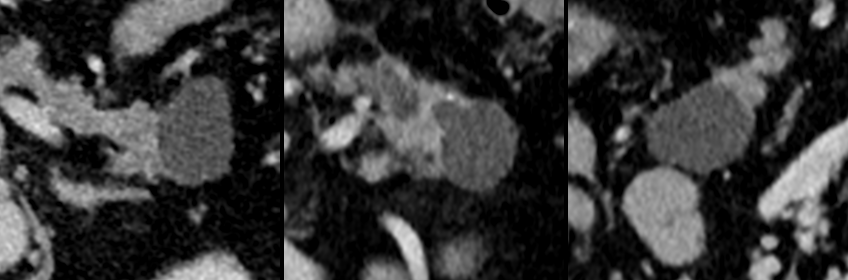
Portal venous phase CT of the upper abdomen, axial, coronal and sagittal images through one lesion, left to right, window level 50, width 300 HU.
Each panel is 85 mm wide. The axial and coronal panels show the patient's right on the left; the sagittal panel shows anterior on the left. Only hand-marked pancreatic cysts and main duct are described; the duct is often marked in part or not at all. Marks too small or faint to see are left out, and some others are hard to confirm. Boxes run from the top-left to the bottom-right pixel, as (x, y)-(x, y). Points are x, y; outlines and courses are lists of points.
On this image: All three panels show a cyst in the pancreas. Dimensions on these planes: 26 (transverse) x 33 (AP) x 29 (craniocaudal) mm. The panels also cut one other cyst. The attenuation of the central lesion is about 0 HU. The edge of the cyst on the axial panel runs through (205, 76) (218, 78) (228, 89) (234, 149) (225, 172) (213, 179) (188, 181) (178, 177) (166, 168) (160, 159) (157, 136) (158, 115) (172, 95) (187, 80). Outline of the cyst on the coronal panel: (440, 102) (459, 107) (467, 107) (471, 105) (485, 106) (493, 112) (506, 116) (507, 124) (516, 143) (517, 153) (512, 168) (493, 186) (492, 192) (483, 195) (467, 188) (459, 187) (446, 173) (440, 156) (442, 149) (442, 129) (435, 120) (432, 111) (432, 107). The edge of the cyst on the sagittal panel runs through (720, 85) (727, 85) (736, 92) (748, 113) (747, 125) (751, 138) (744, 148) (744, 155) (738, 160) (711, 171) (706, 176) (700, 176) (678, 164) (657, 159) (648, 149) (645, 136) (648, 123) (669, 114) (674, 103) (679, 99) (695, 95) (702, 89).
Impression: Pancreatic cyst, up to 33 mm.